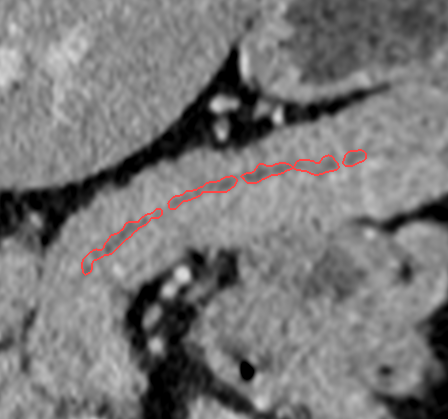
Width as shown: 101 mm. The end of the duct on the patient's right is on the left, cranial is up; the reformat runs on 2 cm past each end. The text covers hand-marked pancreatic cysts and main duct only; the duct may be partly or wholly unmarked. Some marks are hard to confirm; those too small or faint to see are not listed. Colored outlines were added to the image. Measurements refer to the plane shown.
CT of the pancreas, curved reformat following the pancreatic duct, window level 50, width 300 HU.
Findings: The red outline marks the main pancreatic duct. The main pancreatic duct meets this plane in five places, about 2 mm wide.
IMPRESSION: Main duct up to about 2 mm wide where seen.